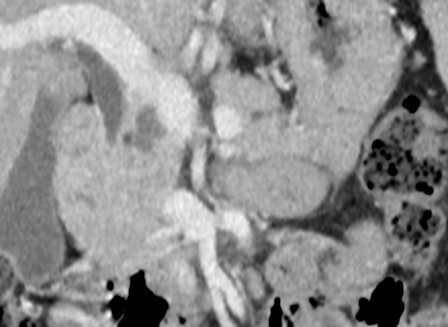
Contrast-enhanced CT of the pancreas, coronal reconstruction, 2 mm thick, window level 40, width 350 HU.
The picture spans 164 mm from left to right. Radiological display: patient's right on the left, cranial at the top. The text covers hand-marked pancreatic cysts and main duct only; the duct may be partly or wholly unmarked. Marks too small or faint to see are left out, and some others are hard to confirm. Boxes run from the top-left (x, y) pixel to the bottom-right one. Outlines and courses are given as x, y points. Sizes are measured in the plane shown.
A cystic lesion is seen in the pancreas; it measures about 20 by 12 mm here. Its attenuation is about 50 HU; the surrounding tissue measures about 115 HU. The main duct is cut in two separate segments on this plane, about 4 mm wide. Outline of the cyst: 144,106 151,107 159,115 160,122 166,130 166,133 152,147 152,151 156,154 155,157 138,148 135,145 134,141 136,132 136,118 140,110. First duct segment at (127, 136). Position of the second duct segment: (258, 115).